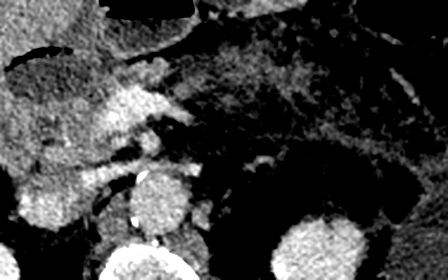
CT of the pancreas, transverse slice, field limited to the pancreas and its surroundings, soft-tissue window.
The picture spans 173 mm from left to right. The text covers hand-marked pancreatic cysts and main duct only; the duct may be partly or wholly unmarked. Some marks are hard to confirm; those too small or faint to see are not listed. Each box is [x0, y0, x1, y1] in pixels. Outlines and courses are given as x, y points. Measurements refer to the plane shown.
- Cysts: There is a pancreatic cystic lesion, measuring about 12 x 8 mm on this slice.
- Main duct: The main pancreatic duct is cut across, about 4 mm in diameter.
- Position: Cyst at [178, 55, 205, 75]. Main duct at (128, 77).
- Impression: Cystic lesion in the pancreas. Main pancreatic duct up to about 4 mm in this view.